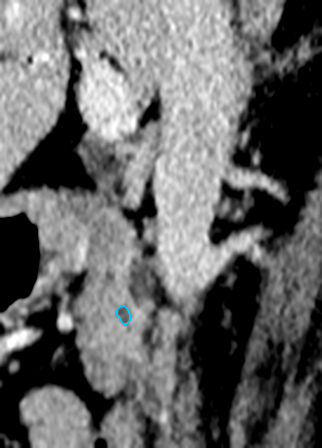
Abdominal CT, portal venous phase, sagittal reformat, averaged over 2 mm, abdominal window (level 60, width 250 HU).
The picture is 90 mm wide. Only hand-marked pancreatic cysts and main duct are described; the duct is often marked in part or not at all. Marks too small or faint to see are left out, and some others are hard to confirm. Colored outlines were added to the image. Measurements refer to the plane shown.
{"outlines": "The structure outlined in blue is the main pancreatic duct.", "cysts": "No pancreatic cyst is seen on this plane.", "main duct": "The main duct crosses this plane, about 4 mm in caliber.", "impression": "Main pancreatic duct up to about 4 mm in this view."}